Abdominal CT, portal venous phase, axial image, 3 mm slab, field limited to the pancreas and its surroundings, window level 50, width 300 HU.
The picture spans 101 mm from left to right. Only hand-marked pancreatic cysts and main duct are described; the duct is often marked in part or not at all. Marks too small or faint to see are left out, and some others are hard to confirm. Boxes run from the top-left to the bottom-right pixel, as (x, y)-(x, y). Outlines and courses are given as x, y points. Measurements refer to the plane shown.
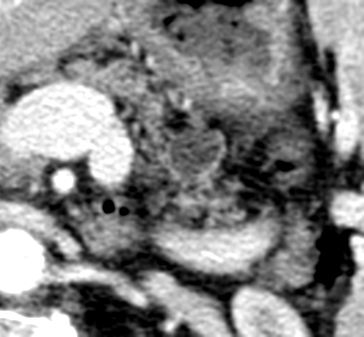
FINDINGS: Pancreatic cystic lesion, about 1.5 x 1.2 cm in this plane. It measures about 5 HU. Position of the cyst: (169, 130)-(219, 173).
Impression: 15 mm cystic lesion in the pancreas.